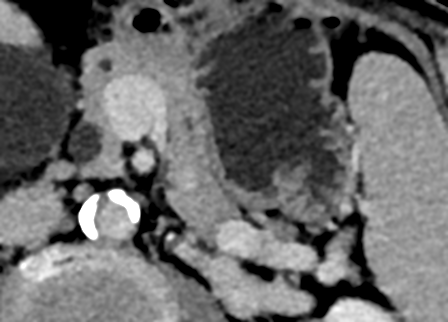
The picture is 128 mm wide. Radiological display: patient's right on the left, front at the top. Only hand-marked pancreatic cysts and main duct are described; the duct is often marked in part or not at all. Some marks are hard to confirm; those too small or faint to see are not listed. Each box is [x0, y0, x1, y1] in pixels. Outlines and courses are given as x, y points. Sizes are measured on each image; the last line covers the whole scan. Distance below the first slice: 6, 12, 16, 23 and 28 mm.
Abdominal CT, portal venous phase, 6 axial slices from top to bottom, soft-tissue window.
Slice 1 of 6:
The main duct is cut in two separate segments on this slice, 2 to 4 mm in caliber. First duct segment: (105, 65). Second duct segment at (189, 124).
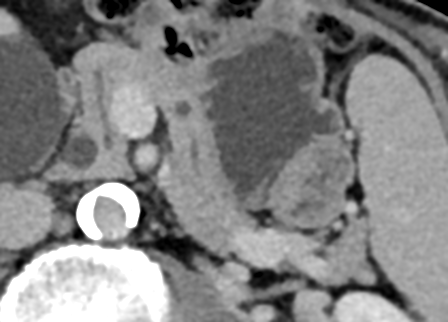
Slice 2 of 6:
There is a pancreatic cyst, measuring about 5 mm on this slice. The main duct is cut in three separate segments on this slice, 2 to 4 mm in caliber. Cyst at [174, 100, 190, 116]. Course of the first duct segment: 97,73 103,112. Second duct segment at (107, 139). Third duct segment at (194, 150).
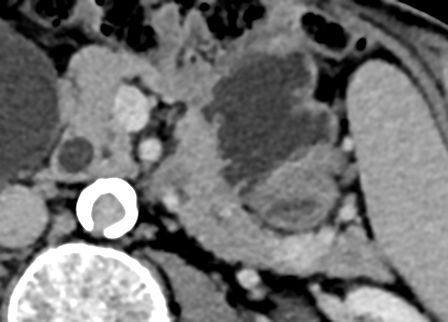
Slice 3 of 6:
The main duct is cut in two separate segments on this slice, about 3 mm in diameter. First duct segment: (106, 152). Position of the second duct segment: (215, 215).
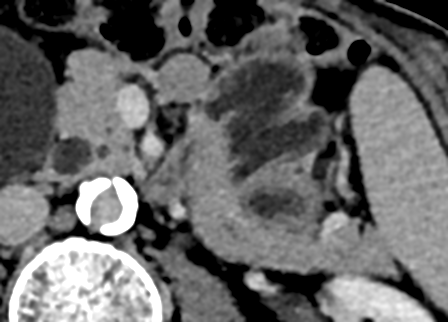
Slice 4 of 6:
No pancreatic cyst is seen on this slice. The main pancreatic duct meets this plane in two places, about 3 mm in caliber. First duct segment at (102, 150). Second duct segment at (229, 228).
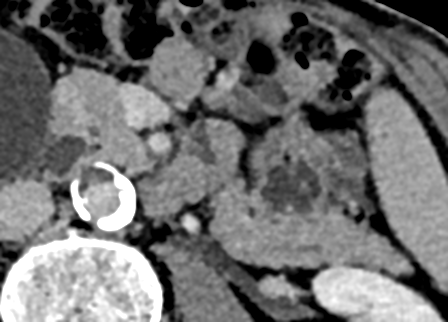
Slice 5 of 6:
Pancreatic cyst, about 4 mm in this plane. The main duct is cut in two separate segments on this slice, about 3 mm in diameter. Position of the cyst: (93, 131). First duct segment at (95, 147). Course of the second duct segment: 305,248 315,248.
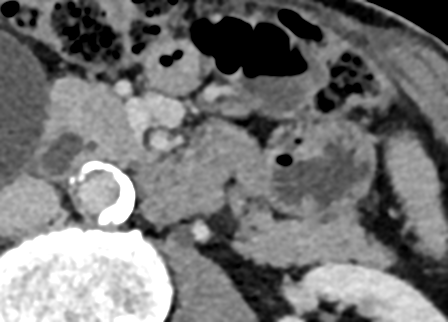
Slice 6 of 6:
This slice does not pass through a cyst. The main duct crosses this plane, about 3 mm wide. Position of the main duct: (91, 146).
IMPRESSION: Two cystic lesions of the pancreas, the largest 8 mm. Main pancreatic duct up to about 4 mm.